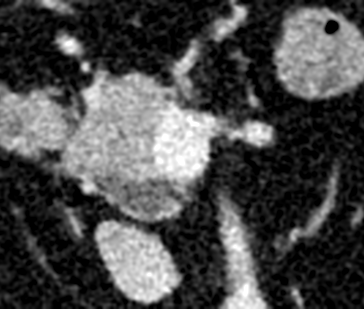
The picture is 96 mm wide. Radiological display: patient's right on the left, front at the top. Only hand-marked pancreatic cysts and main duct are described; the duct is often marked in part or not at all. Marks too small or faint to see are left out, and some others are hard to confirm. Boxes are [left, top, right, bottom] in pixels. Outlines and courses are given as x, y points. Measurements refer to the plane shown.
Portal venous CT of the pancreas, axial slice, 3 mm slab, abdominal window (level 40, width 350 HU).
- Cysts: A cystic lesion is seen in the pancreas; it measures about 2.0 x 1.0 cm here.
- Measurements: It measures about 15 HU.
- Position: Cyst: [97, 174, 171, 216].
- Impression: 20 mm cystic lesion in the pancreas.